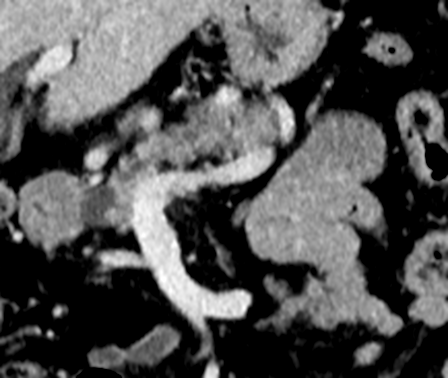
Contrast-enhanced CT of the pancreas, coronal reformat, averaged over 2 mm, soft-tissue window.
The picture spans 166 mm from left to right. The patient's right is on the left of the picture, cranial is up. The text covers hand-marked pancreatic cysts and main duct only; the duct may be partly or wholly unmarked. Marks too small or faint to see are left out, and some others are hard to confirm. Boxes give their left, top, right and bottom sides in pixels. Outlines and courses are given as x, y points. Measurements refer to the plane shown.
There is a pancreatic cyst, measuring about 17 x 13 mm on this plane. It measures about 10 HU. An 11 mm stretch of the main pancreatic duct lies in the plane, about 4 mm in diameter. Cyst at left=80, top=186, right=115, bottom=225. The main duct runs through (125, 176) (142, 163).